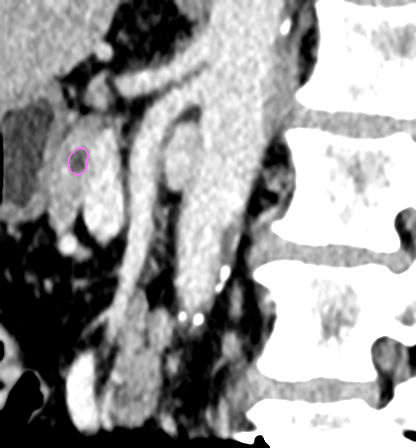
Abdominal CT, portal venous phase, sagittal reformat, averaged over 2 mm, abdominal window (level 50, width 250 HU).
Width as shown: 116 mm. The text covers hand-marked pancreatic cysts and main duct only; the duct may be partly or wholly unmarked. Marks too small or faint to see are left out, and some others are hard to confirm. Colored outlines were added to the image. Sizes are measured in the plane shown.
FINDINGS: The structure outlined in pink is the main pancreatic duct. No pancreatic cyst is seen on this plane. The main pancreatic duct is cut across, about 5 mm in diameter.
IMPRESSION: Main pancreatic duct up to about 5 mm in this view.